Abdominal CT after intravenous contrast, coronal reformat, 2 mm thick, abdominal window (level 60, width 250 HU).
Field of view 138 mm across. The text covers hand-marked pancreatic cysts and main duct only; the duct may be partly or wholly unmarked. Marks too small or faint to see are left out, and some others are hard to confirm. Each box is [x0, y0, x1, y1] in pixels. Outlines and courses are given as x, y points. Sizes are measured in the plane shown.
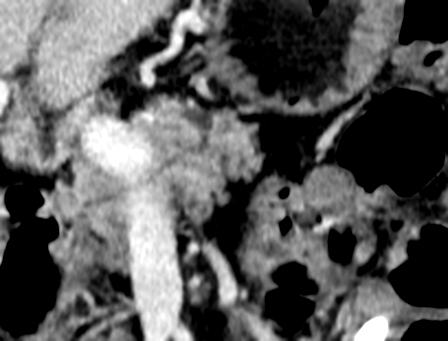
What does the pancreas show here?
Pancreatic cyst, about 7 x 5 mm in this plane. Cyst at [188, 111, 208, 127].